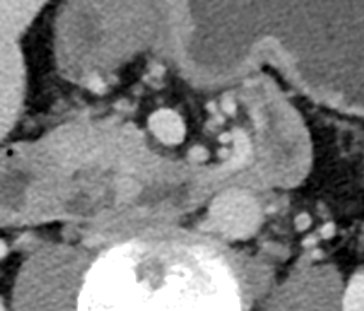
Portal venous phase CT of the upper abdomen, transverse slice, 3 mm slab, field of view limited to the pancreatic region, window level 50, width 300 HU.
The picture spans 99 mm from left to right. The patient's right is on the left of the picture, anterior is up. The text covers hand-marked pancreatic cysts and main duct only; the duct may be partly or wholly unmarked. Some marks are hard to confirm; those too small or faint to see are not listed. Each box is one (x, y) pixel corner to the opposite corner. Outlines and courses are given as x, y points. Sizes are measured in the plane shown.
There is a pancreatic cyst, measuring about 15 by 8 mm on this slice. Its attenuation is about 25 HU; the surrounding tissue measures about 70 HU. The edge of the cyst runs through 107,186 110,186 115,191 110,208 100,210 89,216 72,214 64,210 63,201 74,192 83,190 94,199 101,195.